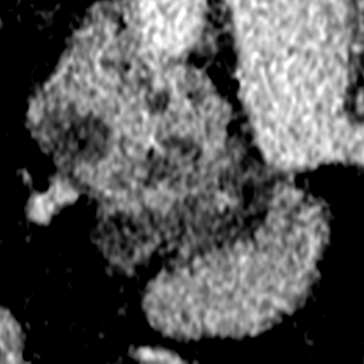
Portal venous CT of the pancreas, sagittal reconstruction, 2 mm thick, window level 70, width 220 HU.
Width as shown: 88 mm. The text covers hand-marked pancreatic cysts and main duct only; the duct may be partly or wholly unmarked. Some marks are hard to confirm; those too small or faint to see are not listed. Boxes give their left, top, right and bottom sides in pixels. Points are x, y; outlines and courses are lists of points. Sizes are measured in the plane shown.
- Cysts: Four cystic areas are seen in the pancreas on this plane. They are listed from left to right, the upper first where one lies above another. The first is about 19 x 14 mm. The second is about 6 mm. The third measures about 1.7 x 1.4 cm. The fourth measures about 3.8 x 1.4 cm. The third and fourth belong to a single lesion that the plane cuts more than once.
- Measurements: The first measures about 5 HU, against about 75 HU in the tissue around it. The third measures about 35 HU, against about 75 HU in the tissue around it. The attenuation of the fourth is about 10 HU.
- Position: Outline of the first area: (54, 102) (62, 107) (73, 105) (81, 113) (92, 112) (103, 118) (111, 133) (107, 151) (103, 156) (67, 164) (59, 156) (50, 152) (51, 140) (42, 129) (42, 114) (46, 105). Second area at left=146, top=90, right=168, bottom=114. The edge of the third area runs through (171, 136) (183, 140) (191, 139) (197, 145) (200, 150) (199, 164) (203, 179) (196, 185) (191, 185) (182, 179) (175, 182) (164, 180) (152, 189) (142, 187) (141, 179) (146, 173) (144, 160) (147, 157) (158, 156) (162, 152) (162, 142). The edge of the fourth area runs through (190, 197) (196, 198) (209, 211) (236, 208) (242, 217) (243, 230) (249, 237) (219, 244) (202, 255) (194, 256) (181, 236) (160, 232) (139, 245) (127, 258) (93, 237) (117, 211) (134, 214) (148, 209) (165, 218) (166, 225) (170, 227) (174, 222) (174, 210) (177, 208) (184, 215) (184, 203).
- Impression: Three cystic lesions of the pancreas on this image.